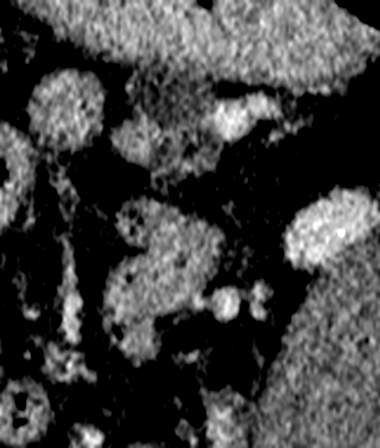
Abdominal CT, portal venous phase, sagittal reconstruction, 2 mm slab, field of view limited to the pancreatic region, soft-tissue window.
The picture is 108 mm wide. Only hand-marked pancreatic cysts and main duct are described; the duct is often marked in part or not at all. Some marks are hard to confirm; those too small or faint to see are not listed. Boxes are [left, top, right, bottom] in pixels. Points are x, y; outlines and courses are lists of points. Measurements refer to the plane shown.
FINDINGS: There is a pancreatic cystic lesion, measuring about 33 x 23 mm on this plane. Its attenuation is about 10 HU. The edge of the cyst runs through 155,60 170,71 186,71 206,81 219,99 233,100 220,101 208,118 221,132 221,136 217,148 203,158 202,167 180,157 158,168 147,167 164,134 144,113 134,111 126,100 136,80.
Conclusion: Pancreatic cystic lesion.